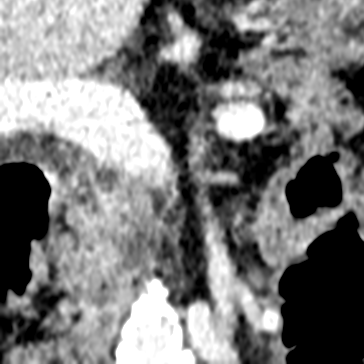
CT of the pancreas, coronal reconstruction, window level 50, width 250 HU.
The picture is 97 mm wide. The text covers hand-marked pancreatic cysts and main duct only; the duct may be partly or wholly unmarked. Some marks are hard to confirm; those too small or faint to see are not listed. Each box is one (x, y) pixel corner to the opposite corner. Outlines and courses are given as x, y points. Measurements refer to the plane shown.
FINDINGS: This plane shows two cysts in the pancreas. They are listed from left to right on the picture. The first is about 7 by 6 mm. The second is about 11 x 10 mm. The second measures about 35 HU. First cyst: (94, 169) to (117, 191). Second cyst at (121, 228) to (157, 266).
Summary: Two cystic lesions of the pancreas on this image.